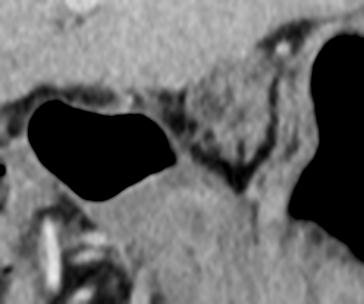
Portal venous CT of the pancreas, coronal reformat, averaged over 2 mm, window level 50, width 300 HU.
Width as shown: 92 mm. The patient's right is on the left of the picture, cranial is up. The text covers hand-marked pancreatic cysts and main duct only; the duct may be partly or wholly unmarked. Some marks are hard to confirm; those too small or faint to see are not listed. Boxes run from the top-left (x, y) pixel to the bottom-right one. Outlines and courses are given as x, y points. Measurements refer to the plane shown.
Findings: Pancreatic cystic lesion, about 8 x 6 mm in this plane. The edge of the cyst runs through 204,91 208,91 221,105 223,112 219,118 208,120 196,109 197,100.
Impression: 8 mm cystic lesion in the pancreas.